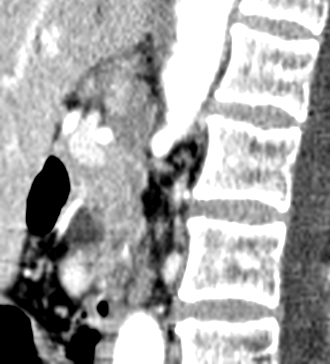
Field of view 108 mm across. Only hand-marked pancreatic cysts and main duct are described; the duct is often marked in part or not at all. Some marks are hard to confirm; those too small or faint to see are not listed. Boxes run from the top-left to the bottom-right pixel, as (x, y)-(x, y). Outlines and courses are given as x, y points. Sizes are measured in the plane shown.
Contrast-enhanced CT of the pancreas, sagittal reformatted image, averaged over 3 mm, field of view limited to the pancreatic region, window level 60, width 250 HU.
This plane shows a cystic lesion in the pancreas, about 12 x 11 mm. Its attenuation is about 15 HU; the surrounding tissue measures about 100 HU. The edge of the cyst runs through (80, 212) (87, 213) (101, 224) (102, 228) (100, 239) (96, 245) (89, 247) (79, 246) (74, 244) (67, 236) (71, 219) (75, 214).